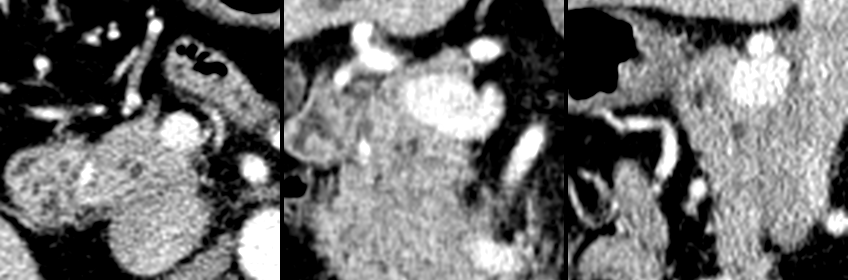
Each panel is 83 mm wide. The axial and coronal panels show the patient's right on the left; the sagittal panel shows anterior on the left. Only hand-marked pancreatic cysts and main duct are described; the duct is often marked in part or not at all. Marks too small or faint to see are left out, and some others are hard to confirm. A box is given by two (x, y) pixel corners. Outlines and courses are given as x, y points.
Portal venous CT of the pancreas, three planes through a lesion (from the left: axial, coronal, sagittal), window level 50, width 250 HU.
Findings: All three panels show a cystic lesion in the pancreas. On these planes it measures about 8 mm transverse, 6 mm anteroposterior and 6 mm craniocaudal. The panels also cut one other cystic lesion. Cyst on the axial panel at (120, 158)-(145, 177). Cyst on the coronal panel: (396, 136)-(420, 153). Position of the cyst on the sagittal panel: (730, 120)-(744, 138).
Summary: Pancreatic cystic lesion, up to 8 mm.